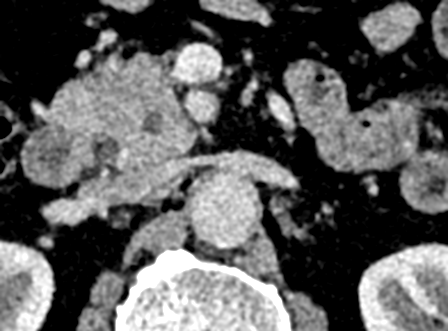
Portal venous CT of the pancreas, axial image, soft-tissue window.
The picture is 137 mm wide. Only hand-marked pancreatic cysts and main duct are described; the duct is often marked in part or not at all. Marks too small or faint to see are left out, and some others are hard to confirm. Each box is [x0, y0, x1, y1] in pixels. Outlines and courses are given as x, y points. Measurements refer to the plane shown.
The main pancreatic duct is cut across, about 6 mm in diameter. Main duct at (155, 125).